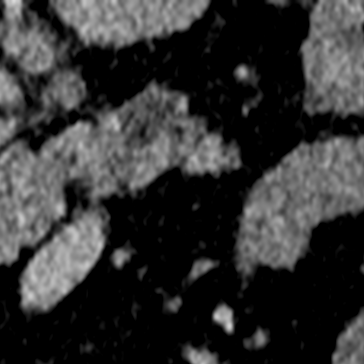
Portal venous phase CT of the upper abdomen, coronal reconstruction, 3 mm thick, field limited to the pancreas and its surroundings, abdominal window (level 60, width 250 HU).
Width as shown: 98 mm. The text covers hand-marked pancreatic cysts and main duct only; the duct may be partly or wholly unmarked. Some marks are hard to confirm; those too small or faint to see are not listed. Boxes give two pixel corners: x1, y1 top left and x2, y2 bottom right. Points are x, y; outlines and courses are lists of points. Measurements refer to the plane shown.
On this image: This plane shows a cystic lesion in the pancreas, about 1.9 x 1.0 cm. It measures about 0 HU. Cyst: x1=121 y1=101 x2=173 y2=158.
Conclusion: 19 mm cystic lesion in the pancreas.